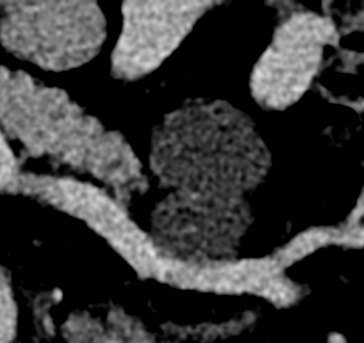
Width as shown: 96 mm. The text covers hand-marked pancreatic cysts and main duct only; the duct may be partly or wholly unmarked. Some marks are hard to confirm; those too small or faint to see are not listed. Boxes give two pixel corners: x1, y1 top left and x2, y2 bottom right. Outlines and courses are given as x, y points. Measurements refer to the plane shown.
CT of the pancreas, axial image, 3 mm slab, field of view limited to the pancreatic region, window level 70, width 220 HU.
Findings: Pancreatic cyst, about 44 x 32 mm in this plane. It measures about 5 HU. Position of the cyst: x1=150 y1=98 x2=271 y2=263.
Summary: Cyst in the pancreas.